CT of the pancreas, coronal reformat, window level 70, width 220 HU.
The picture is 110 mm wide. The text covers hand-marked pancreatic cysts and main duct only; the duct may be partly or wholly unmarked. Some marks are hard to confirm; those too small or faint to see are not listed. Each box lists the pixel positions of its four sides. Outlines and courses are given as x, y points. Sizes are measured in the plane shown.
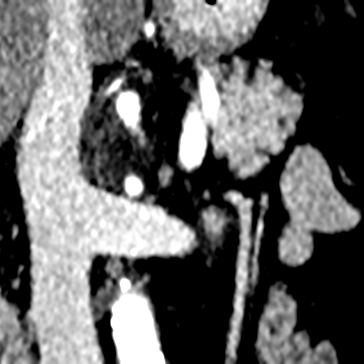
Findings: Pancreatic cystic lesion, about 4 mm in this plane. Position of the cyst: (281, 121).
Conclusion: 4 mm cystic lesion in the pancreas.